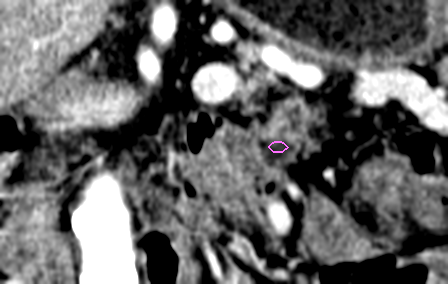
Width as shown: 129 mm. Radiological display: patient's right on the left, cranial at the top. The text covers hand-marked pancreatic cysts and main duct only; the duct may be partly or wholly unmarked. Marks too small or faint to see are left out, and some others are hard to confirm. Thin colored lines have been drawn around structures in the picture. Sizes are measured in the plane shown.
Abdominal CT, portal venous phase, coronal reformat, 2 mm thick, abdominal window (level 70, width 220 HU).
The structure outlined in pink is a cystic lesion of the pancreas. A cystic lesion is seen in the pancreas; it measures about 5 mm here.